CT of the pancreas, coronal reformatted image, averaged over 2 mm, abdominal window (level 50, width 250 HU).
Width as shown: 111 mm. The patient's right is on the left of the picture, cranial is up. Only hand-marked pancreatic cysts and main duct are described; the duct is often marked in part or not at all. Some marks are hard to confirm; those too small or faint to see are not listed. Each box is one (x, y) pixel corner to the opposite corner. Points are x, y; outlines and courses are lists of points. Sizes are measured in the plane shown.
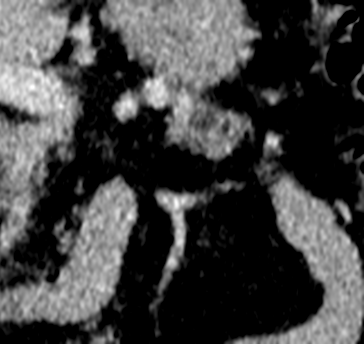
Pancreatic cystic lesion, about 11 by 7 mm in this plane. Outline of the cyst: 207,107 220,109 221,113 213,125 206,131 201,132 192,126 189,118 194,111.